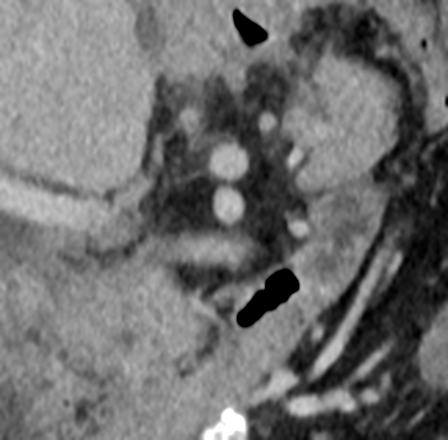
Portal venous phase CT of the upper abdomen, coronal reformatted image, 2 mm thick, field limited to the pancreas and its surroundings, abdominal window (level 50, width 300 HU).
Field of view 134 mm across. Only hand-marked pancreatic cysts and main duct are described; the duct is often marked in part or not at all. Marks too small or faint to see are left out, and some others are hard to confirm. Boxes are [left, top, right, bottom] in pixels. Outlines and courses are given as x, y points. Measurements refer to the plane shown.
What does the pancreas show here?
Pancreatic cyst, about 6 x 4 mm in this plane. Cyst at [307, 102, 326, 117].